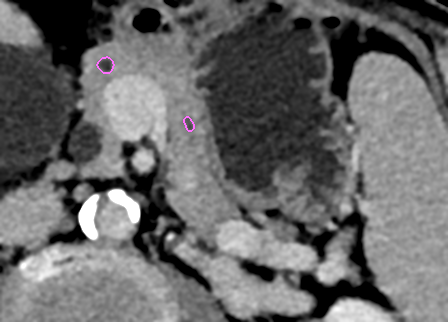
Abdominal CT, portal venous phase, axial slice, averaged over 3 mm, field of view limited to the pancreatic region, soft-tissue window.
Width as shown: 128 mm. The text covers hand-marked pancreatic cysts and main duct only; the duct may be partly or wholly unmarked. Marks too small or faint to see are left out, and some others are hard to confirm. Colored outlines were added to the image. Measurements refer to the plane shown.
{"outlines": "The structure outlined in pink is the main pancreatic duct.", "main duct": "The main pancreatic duct meets this plane in two places, 2 to 4 mm in caliber.", "impression": "Main pancreatic duct up to about 4 mm in this view."}